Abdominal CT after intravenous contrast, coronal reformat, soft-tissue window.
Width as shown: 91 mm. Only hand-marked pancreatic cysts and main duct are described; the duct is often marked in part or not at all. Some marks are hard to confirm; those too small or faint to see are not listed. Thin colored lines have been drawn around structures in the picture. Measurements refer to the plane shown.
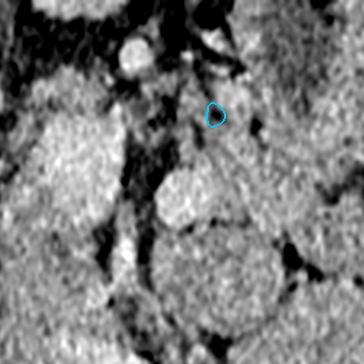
The structure outlined in blue is a cystic lesion of the pancreas. There is a pancreatic cyst, measuring about 6 by 4 mm on this plane.